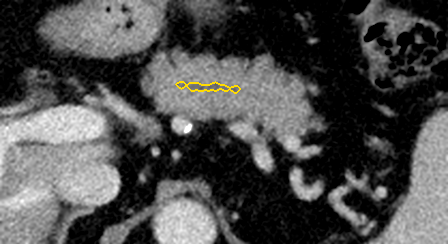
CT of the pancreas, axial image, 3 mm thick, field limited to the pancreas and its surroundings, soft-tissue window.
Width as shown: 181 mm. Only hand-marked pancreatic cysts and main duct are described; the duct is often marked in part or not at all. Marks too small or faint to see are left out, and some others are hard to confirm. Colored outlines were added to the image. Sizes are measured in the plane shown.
{"outlines": "The yellow outline marks the main pancreatic duct.", "cysts": "No pancreatic cyst is seen on this slice.", "main duct": "The main duct is cut in three separate segments on this slice, about 3 mm in caliber.", "impression": "Main pancreatic duct up to about 3 mm in this view."}